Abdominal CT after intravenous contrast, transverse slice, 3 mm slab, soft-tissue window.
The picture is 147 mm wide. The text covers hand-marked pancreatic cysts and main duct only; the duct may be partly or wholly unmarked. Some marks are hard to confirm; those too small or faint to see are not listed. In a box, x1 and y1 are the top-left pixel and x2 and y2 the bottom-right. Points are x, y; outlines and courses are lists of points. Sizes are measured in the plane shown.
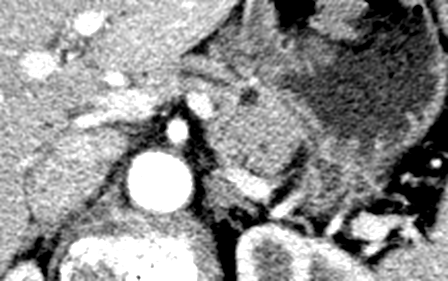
Description: There is a pancreatic cystic lesion, measuring about 7 by 5 mm on this slice. The main duct is cut in two separate segments on this slice, about 3 mm in diameter. Position of the cyst: x1=240 y1=88 x2=257 y2=104. The first duct segment runs through 183,72 207,78 224,83. Second duct segment at (263, 147).
Conclusion: Cystic lesion in the pancreas. Main pancreatic duct up to about 3 mm in this view.